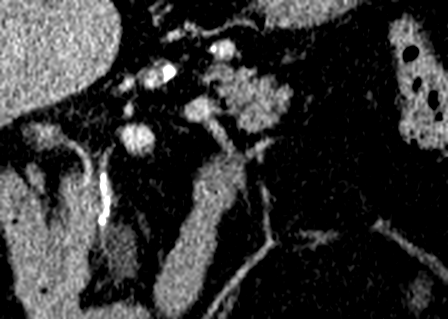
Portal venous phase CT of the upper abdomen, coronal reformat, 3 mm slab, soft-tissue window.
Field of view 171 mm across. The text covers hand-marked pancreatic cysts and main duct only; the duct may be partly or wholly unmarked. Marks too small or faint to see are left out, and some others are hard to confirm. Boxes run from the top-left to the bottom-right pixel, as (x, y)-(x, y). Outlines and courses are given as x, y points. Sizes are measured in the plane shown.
Description: This plane shows a cystic lesion in the pancreas, about 26 by 16 mm. It measures about 0 HU. Position of the cyst: (99, 223)-(141, 289).
Conclusion: Pancreatic cystic lesion.